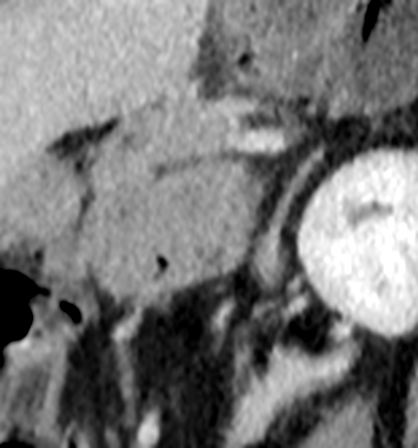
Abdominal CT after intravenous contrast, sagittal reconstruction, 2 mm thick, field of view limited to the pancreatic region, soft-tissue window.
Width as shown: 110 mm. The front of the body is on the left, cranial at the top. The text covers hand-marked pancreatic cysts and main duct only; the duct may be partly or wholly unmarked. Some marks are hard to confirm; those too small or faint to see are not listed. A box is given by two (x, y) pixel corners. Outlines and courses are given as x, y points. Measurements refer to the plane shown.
This plane does not pass through a cyst. The main duct crosses this plane, about 4 mm in diameter. Main duct: (128, 141).